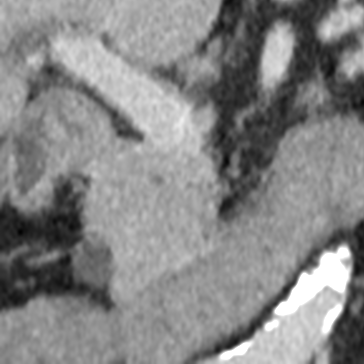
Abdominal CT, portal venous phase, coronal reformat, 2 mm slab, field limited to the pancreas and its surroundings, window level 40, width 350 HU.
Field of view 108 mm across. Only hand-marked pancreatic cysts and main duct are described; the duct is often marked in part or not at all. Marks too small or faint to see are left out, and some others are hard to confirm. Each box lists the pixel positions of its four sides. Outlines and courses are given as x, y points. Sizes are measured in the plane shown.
{"cysts": "A cystic lesion is seen in the pancreas; it measures about 1.4 x 1.2 cm here.", "measurements": "Its attenuation is about 5 HU.", "main duct": "The main pancreatic duct is cut across, about 3 mm in diameter.", "position": "Position of the cyst: left=73, top=245, right=112, bottom=287. Main duct at (158, 180).", "impression": "Pancreatic cystic lesion. Main duct up to about 3 mm wide where seen."}